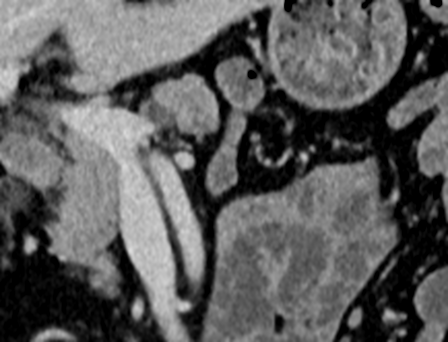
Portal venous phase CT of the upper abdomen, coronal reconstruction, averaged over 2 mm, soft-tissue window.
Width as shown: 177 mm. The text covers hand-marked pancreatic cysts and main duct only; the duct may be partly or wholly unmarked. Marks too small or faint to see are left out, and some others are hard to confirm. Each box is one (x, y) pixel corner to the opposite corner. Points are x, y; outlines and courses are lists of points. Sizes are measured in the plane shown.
This plane shows a cyst in the pancreas, about 16 by 8 mm. It measures about 15 HU. The main duct crosses this plane, about 3 mm wide. Outline of the cyst: 146,99 154,100 163,106 168,113 174,113 176,122 166,128 163,128 150,120 147,116 147,106 144,103 144,100. Main duct: (196, 109).